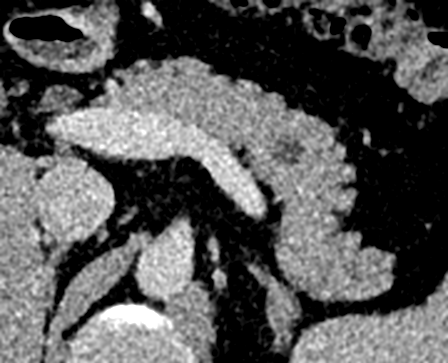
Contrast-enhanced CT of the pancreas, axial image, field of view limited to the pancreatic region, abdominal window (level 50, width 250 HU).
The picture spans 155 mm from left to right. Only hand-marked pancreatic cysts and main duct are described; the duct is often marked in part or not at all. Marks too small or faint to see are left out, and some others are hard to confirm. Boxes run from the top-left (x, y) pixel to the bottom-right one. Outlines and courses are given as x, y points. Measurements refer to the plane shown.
- Cysts: This slice shows a cystic lesion in the pancreas, about 12 x 11 mm.
- Position: Cyst at (271, 135) to (304, 165).
- Impression: Cystic lesion in the pancreas.